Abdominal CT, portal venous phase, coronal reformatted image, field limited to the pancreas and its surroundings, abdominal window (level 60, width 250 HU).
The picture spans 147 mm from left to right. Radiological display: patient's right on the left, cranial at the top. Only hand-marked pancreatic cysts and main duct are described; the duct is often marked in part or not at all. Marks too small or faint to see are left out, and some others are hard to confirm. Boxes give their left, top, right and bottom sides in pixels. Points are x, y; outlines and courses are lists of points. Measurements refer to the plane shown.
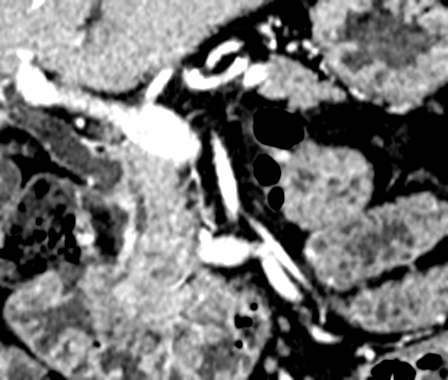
{"main duct": "The main pancreatic duct meets this plane in two places, about 3 mm in caliber.", "position": "First duct segment at (135, 191). Course of the second duct segment: (139, 228) (140, 201).", "impression": "Main duct up to about 3 mm wide where seen."}